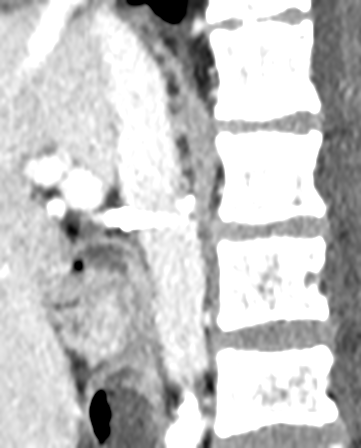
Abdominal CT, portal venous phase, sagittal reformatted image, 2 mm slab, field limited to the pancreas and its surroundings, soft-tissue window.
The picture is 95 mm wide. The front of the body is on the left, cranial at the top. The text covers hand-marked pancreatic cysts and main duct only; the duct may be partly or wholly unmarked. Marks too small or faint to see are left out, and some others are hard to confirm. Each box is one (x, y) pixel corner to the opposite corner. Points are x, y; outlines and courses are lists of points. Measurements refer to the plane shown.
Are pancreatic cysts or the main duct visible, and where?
This plane shows a cystic lesion in the pancreas, about 4 mm. Cyst at (76, 327).